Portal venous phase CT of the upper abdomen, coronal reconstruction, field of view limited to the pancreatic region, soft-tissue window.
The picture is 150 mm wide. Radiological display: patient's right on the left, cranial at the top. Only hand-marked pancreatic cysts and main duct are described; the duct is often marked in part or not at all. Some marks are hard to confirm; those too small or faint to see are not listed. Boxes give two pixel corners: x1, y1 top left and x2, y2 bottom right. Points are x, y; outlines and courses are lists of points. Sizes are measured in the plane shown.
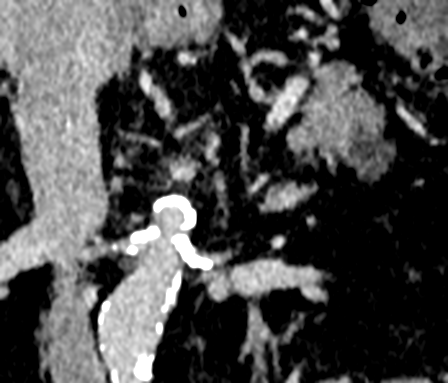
This plane shows a cyst in the pancreas, about 2.1 x 1.4 cm. Cyst: x1=351 y1=123 x2=397 y2=182.